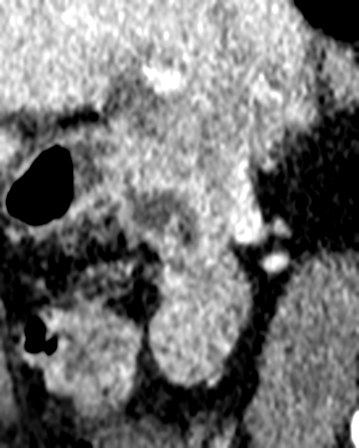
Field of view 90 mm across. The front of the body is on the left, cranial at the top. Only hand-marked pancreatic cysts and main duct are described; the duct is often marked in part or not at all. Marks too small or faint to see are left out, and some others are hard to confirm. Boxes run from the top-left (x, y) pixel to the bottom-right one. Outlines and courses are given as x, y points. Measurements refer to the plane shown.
CT of the pancreas, sagittal reformat, field limited to the pancreas and its surroundings, abdominal window (level 50, width 300 HU).
On this image: One pancreatic cystic lesion appears as two separate parts on this plane. From left to right on the picture: The first measures about 6 x 3 mm. The second measures about 16 by 14 mm. The first and second lie within 3 mm of each other; together they span about 21 x 14 mm. The attenuation of the second is about 10 HU; the surrounding tissue measures about 110 HU. First part: (98, 196) to (118, 210). The edge of the second part runs through 127,175 129,177 129,186 137,192 171,192 182,201 181,206 172,213 169,221 161,230 142,233 136,230 131,218 131,209 124,198 126,186 124,181.
Conclusion: Cystic lesion in the pancreas.